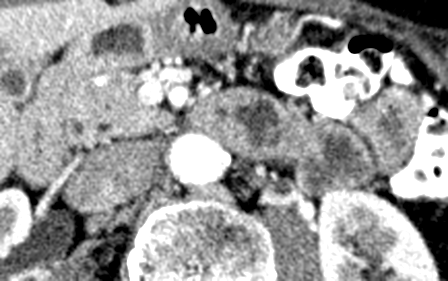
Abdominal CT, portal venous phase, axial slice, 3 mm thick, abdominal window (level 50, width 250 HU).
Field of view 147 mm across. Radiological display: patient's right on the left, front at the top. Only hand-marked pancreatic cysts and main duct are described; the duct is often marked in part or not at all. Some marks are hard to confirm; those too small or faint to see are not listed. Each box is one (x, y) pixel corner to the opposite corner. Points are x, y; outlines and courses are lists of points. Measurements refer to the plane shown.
Description: No pancreatic cyst is seen on this slice. The main pancreatic duct is cut across, about 3 mm in caliber. Position of the main duct: (102, 127).
Conclusion: Main duct up to about 3 mm wide where seen.